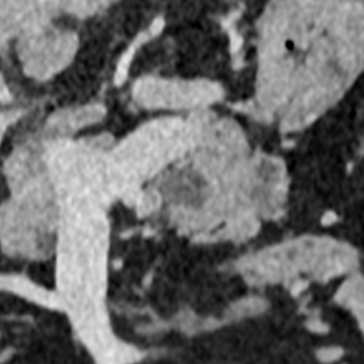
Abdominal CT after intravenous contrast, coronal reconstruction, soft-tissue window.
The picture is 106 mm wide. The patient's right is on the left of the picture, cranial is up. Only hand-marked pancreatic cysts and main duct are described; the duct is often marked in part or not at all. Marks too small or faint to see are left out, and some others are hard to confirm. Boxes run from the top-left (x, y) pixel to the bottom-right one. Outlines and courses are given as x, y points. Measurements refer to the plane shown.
FINDINGS: Two pancreatic cystic lesions are seen on this plane. From left to right on the picture: The first measures about 14 x 13 mm. The second is about 12 by 6 mm. The first measures about 10 HU. Outline of the first cyst: 188,163 190,163 205,180 203,189 205,196 200,206 196,208 168,200 159,189 168,173. The edge of the second cyst runs through 262,163 271,163 276,168 276,177 268,187 269,198 264,204 260,203 258,199 252,198 250,195 251,189 254,186 250,179 255,174 258,166.
IMPRESSION: Two pancreatic cysts in this view.